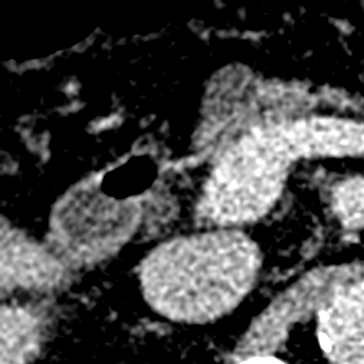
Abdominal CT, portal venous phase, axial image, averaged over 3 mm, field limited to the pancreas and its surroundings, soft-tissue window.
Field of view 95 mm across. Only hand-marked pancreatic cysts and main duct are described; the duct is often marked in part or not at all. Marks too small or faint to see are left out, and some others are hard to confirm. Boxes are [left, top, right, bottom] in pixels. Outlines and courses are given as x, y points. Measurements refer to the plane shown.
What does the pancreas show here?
This slice shows a cystic lesion in the pancreas, about 15 x 12 mm. It measures about 15 HU. Position of the cyst: [204, 66, 255, 119].